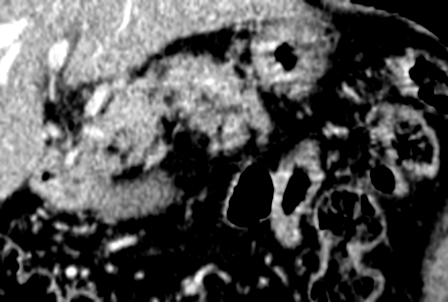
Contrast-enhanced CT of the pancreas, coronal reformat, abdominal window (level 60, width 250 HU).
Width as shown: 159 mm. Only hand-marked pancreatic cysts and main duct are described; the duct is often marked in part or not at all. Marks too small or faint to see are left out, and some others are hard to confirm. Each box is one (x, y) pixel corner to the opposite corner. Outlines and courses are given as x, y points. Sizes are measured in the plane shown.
The main duct is cut in two separate segments on this plane, about 3 mm wide. First duct segment: (203, 98). Course of the second duct segment: 222,111 237,108.